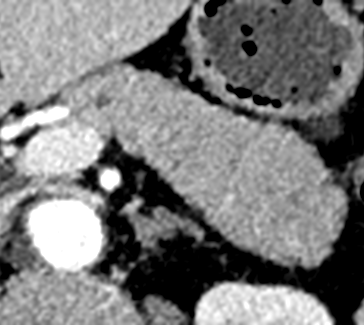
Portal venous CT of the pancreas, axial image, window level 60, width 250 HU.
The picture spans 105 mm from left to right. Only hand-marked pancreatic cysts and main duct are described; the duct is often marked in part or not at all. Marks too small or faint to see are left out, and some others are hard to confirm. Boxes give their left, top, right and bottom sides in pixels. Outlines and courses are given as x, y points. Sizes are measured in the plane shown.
{"main duct": "The main pancreatic duct meets this plane in three places, about 3 mm wide.", "position": "First duct segment: (100, 100). Second duct segment: (232, 163). Third duct segment at (269, 191).", "impression": "Main duct up to about 3 mm wide where seen."}